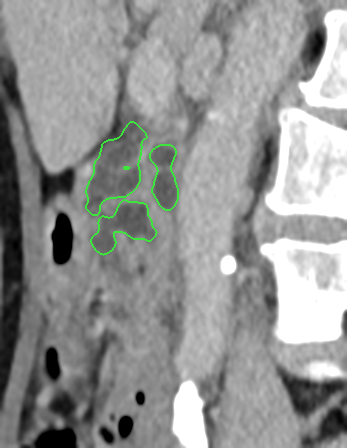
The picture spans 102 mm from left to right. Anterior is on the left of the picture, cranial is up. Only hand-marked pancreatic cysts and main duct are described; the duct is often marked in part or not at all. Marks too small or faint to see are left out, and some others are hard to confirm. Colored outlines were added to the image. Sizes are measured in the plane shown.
Portal venous phase CT of the upper abdomen, sagittal reformatted image, averaged over 2 mm, field limited to the pancreas and its surroundings, abdominal window (level 50, width 300 HU).
- Outlines: The structure outlined in green is a cystic lesion of the pancreas.
- Cysts: A single pancreatic lesion appears as three separate cystic areas that join on other planes. They are listed from left to right, the upper first where one lies above another. The first measures about 29 x 14 mm. The second is about 2.0 x 1.4 cm. The third is about 19 x 7 mm. The first and second are under 3 mm apart and together measure about 40 x 23 mm.
- Impression: Pancreatic cystic lesion.